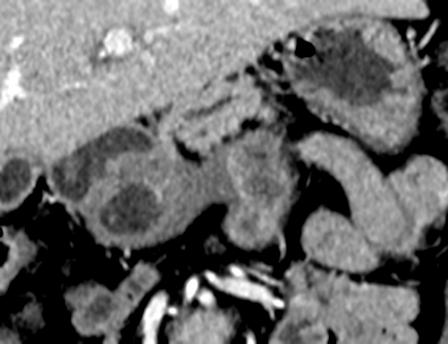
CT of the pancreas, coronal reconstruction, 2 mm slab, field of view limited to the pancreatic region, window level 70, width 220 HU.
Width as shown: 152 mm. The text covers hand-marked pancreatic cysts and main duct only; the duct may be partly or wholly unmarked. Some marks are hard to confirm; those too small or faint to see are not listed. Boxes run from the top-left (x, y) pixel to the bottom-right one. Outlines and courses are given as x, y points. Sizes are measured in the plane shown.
{"cysts": "This plane does not pass through a cyst.", "main duct": "The main pancreatic duct runs in this plane for about 20 mm, about 3 mm wide.", "position": "The main duct runs through 189,114 204,111 227,100.", "impression": "Main duct up to about 3 mm wide where seen."}